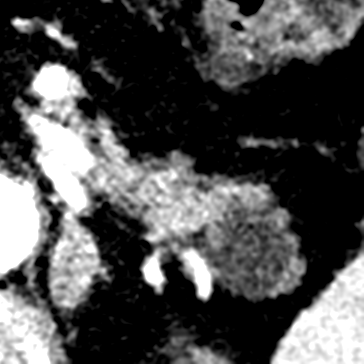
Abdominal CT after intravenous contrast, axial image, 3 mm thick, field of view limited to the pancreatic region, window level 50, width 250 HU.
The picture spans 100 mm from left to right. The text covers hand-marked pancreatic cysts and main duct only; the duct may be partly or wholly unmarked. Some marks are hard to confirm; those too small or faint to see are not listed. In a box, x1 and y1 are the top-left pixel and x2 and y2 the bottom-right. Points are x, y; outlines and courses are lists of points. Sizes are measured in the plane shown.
On this image: This slice shows a cystic lesion in the pancreas, about 2.7 x 2.3 cm. It measures about 5 HU. Outline of the cyst: 233,204 244,206 252,212 269,212 276,226 291,245 289,263 277,284 263,295 254,299 250,299 226,286 222,281 220,272 211,260 213,251 222,242 221,222 224,212.
Impression: 27 mm cystic lesion in the pancreas.